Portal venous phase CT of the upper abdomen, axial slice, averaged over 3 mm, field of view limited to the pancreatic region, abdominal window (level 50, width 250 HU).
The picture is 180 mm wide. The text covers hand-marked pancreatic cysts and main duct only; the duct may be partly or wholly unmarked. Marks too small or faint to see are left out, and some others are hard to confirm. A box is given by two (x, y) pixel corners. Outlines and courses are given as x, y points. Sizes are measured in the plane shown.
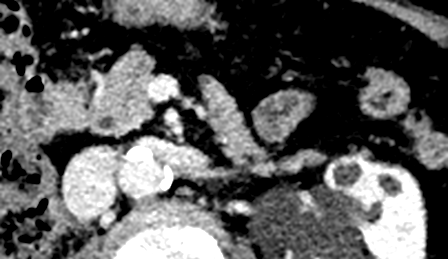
Findings: No pancreatic cyst is seen on this slice. The main duct crosses this plane, about 3 mm wide. Main duct at (127, 98).
Impression: Main pancreatic duct up to about 3 mm in this view.